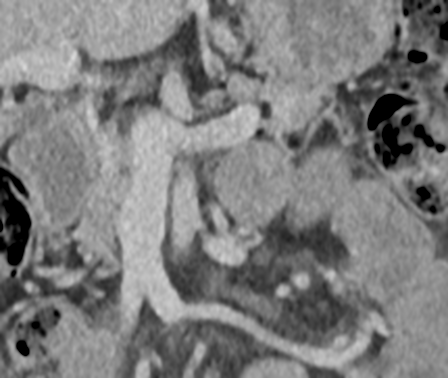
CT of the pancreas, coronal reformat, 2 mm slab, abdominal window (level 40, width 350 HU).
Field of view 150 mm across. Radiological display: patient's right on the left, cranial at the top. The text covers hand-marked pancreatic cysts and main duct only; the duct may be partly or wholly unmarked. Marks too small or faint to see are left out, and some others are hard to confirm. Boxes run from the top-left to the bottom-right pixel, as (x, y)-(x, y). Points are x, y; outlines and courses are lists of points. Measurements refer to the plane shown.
Findings: This plane shows a cystic lesion in the pancreas, about 12 by 6 mm. It lies about 9 mm from the main duct. The main pancreatic duct is cut across, about 3 mm in diameter. Position of the cyst: (117, 107)-(135, 139). Main duct: (123, 171).
Impression: Cystic lesion in the pancreas. Main duct up to about 3 mm wide where seen.